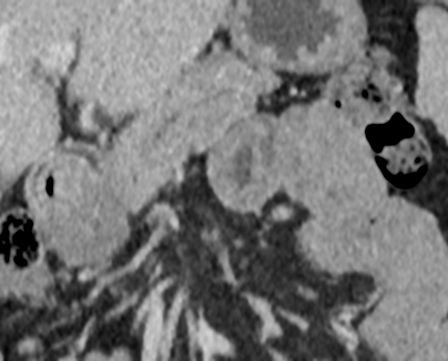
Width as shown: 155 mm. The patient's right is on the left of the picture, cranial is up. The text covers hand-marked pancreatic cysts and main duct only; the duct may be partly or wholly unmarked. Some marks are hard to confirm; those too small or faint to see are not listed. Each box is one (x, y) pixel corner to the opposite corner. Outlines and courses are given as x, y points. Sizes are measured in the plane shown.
Abdominal CT, portal venous phase, coronal reformat, 2 mm thick, field limited to the pancreas and its surroundings, window level 40, width 350 HU.
This plane does not pass through a cyst. The main pancreatic duct runs in this plane for about 15 mm, about 2 mm in caliber. Course of the main duct: 156,140 177,115.